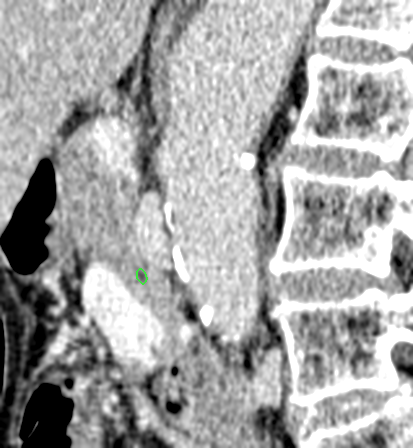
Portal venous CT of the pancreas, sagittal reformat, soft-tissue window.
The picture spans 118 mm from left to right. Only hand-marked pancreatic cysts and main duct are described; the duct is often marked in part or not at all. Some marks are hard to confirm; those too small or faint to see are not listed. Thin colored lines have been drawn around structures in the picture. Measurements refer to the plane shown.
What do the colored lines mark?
The green outline marks a pancreatic cyst. A cyst is seen in the pancreas; it measures about 4 mm here.